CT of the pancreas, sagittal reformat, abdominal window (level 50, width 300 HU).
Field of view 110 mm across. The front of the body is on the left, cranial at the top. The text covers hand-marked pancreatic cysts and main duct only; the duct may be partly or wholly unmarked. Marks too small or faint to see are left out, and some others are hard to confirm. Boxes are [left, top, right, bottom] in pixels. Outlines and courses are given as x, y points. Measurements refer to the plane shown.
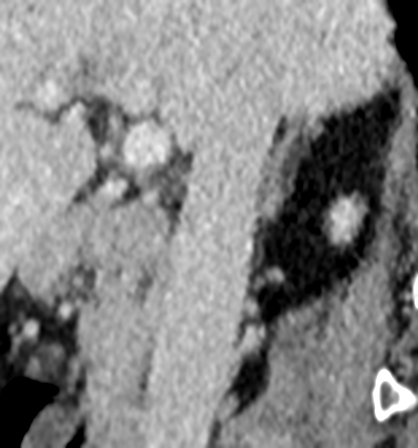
Description: This plane does not pass through a cyst. The main pancreatic duct is cut across, about 3 mm in caliber. Position of the main duct: (117, 271).
Conclusion: Main duct up to about 3 mm wide where seen.